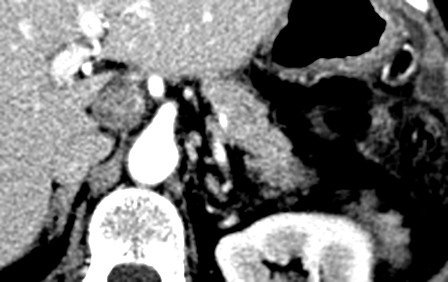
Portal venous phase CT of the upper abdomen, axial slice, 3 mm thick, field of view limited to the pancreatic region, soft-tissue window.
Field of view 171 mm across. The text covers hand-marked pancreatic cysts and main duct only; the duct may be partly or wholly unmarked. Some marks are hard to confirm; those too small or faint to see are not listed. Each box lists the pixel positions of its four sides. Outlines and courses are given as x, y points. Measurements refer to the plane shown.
FINDINGS: This slice does not pass through a cyst. The main duct crosses this plane, about 2 mm in diameter. Main duct at (247, 108).
IMPRESSION: Main duct up to about 2 mm wide where seen.